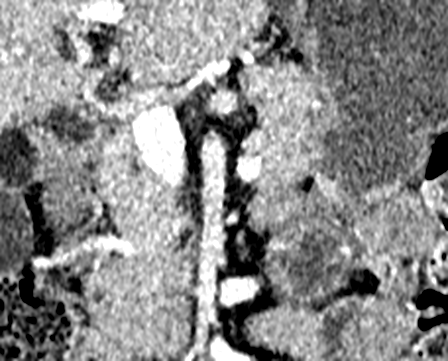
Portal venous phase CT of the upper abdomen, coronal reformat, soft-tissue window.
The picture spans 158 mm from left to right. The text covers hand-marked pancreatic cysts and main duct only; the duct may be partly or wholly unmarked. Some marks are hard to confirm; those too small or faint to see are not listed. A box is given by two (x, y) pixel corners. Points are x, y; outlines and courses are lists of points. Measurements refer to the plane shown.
FINDINGS: No pancreatic cyst is seen on this plane. The main pancreatic duct is cut across, about 3 mm in caliber. Main duct: (135, 165).
Conclusion: Main duct up to about 3 mm wide where seen.